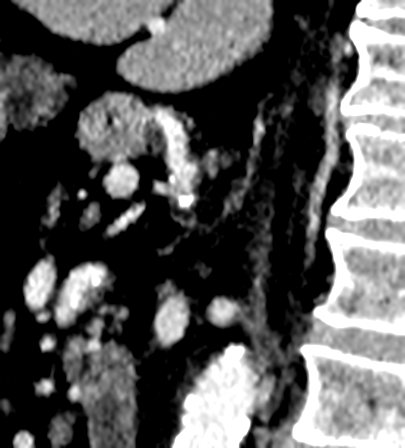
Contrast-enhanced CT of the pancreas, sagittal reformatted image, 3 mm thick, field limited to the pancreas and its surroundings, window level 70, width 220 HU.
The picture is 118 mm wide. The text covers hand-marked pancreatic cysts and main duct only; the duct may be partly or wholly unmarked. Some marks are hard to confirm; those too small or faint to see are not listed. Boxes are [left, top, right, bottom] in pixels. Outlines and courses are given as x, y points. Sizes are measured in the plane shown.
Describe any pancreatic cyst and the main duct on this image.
No pancreatic cyst is seen on this plane. The main duct crosses this plane, about 3 mm in diameter. Main duct: (110, 116).